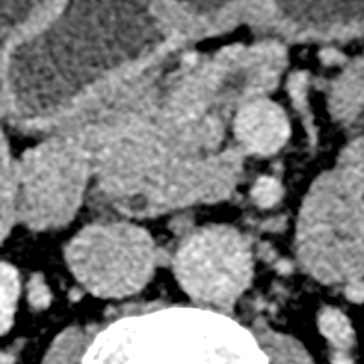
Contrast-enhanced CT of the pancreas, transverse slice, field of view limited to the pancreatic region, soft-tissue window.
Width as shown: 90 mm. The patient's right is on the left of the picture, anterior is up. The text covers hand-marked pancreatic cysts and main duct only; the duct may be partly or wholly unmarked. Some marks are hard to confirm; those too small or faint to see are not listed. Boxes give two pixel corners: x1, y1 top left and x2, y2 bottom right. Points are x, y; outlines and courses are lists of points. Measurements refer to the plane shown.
Pancreatic cyst, about 5 mm in this plane. The main pancreatic duct meets this plane in two places, about 5 mm in diameter. Cyst at x1=128 y1=194 x2=147 y2=210. Position of the first duct segment: (211, 108). Second duct segment: (235, 82).